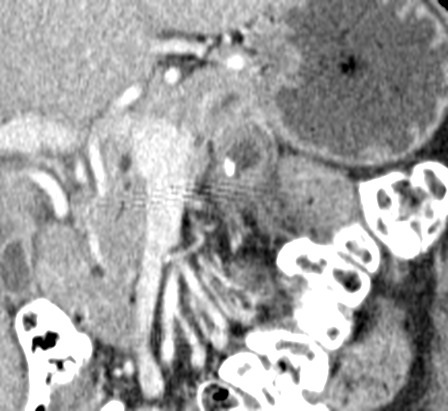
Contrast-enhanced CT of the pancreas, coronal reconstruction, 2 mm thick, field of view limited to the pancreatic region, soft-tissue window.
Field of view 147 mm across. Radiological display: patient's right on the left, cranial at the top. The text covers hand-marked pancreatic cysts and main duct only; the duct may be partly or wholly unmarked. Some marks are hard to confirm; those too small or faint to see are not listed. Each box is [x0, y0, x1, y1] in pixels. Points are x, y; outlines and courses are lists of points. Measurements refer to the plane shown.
- Main duct: The main duct is cut in two separate segments on this plane, 2 to 4 mm in caliber.
- Position: First duct segment at (125, 163). The second duct segment runs through 218,108 231,98.
- Impression: Main duct up to about 4 mm wide where seen.